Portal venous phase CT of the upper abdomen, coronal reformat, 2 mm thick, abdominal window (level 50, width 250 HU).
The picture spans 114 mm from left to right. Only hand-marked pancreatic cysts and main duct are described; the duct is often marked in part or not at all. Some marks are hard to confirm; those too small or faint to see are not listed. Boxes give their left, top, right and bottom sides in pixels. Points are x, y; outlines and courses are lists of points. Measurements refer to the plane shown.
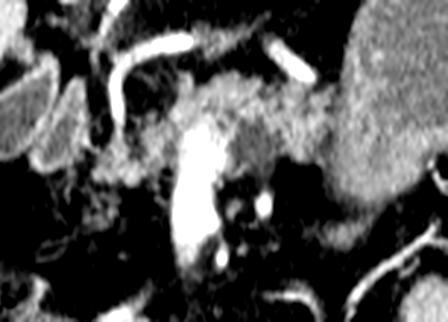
FINDINGS: A single pancreatic lesion appears as two separate cystic areas that join on other planes. They are listed from left to right on the picture. The first is about 15 x 12 mm. The second measures about 6 x 4 mm. The attenuation of the first is about 20 HU. First part: left=231, top=120, right=285, bottom=174. Second part: left=310, top=145, right=333, bottom=163.
Conclusion: Cyst in the pancreas.